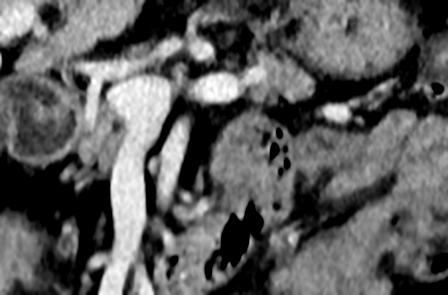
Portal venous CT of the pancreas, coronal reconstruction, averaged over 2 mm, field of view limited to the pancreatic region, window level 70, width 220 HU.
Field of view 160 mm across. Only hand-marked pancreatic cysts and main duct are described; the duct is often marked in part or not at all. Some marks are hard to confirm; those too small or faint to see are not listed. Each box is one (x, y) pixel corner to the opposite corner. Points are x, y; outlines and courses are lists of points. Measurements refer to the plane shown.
- Cysts: No pancreatic cyst is seen on this plane.
- Main duct: The main pancreatic duct is cut across, about 3 mm wide.
- Position: Main duct at (116, 125).
- Impression: Main pancreatic duct up to about 3 mm in this view.